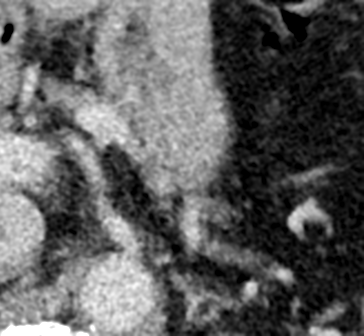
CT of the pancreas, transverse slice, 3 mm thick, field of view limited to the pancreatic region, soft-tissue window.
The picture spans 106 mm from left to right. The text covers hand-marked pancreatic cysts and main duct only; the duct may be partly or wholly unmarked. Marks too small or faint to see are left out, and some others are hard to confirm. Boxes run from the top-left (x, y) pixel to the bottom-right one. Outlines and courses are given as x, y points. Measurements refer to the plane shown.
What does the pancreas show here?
There is a pancreatic cyst, measuring about 4 mm on this slice. Cyst at (214, 209).